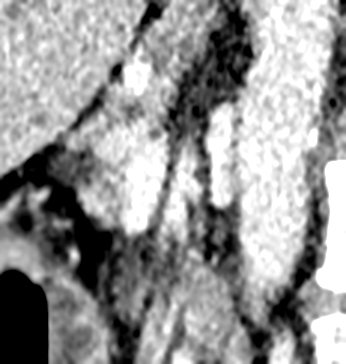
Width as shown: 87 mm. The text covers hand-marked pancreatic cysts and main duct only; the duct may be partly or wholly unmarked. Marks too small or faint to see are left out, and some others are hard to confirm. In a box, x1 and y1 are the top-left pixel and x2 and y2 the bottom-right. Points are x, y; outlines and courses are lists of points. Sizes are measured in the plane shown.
Abdominal CT after intravenous contrast, sagittal reformatted image, averaged over 2 mm, field limited to the pancreas and its surroundings, window level 50, width 250 HU.
Pancreatic cyst, about 14 x 9 mm in this plane. It measures about 0 HU. Outline of the cyst: 84,147 91,148 101,159 98,171 88,181 81,183 73,190 61,188 48,174 52,162 76,154.